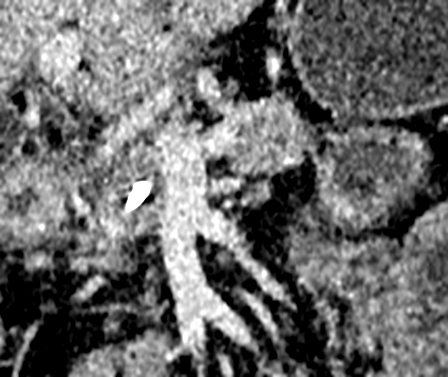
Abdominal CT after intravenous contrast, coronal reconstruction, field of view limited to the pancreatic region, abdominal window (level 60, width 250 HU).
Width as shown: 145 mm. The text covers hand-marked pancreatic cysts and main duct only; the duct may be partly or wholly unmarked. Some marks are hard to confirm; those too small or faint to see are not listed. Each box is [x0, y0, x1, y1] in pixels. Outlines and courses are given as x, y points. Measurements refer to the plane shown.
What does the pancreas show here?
No pancreatic cyst is seen on this plane. The main duct crosses this plane, about 2 mm wide. Main duct: (280, 140).